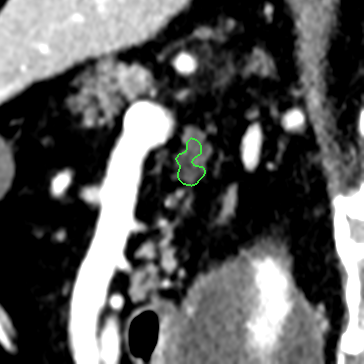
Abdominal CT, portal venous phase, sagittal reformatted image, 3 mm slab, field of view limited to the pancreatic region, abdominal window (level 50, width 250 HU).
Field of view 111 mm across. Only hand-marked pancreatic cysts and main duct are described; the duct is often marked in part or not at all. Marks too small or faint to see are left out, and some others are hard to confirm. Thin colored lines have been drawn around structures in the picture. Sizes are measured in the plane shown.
On this image: The structure outlined in green is a cystic lesion of the pancreas. There is a pancreatic cystic lesion, measuring about 14 x 8 mm on this plane. It measures about 15 HU.
Impression: Pancreatic cystic lesion.